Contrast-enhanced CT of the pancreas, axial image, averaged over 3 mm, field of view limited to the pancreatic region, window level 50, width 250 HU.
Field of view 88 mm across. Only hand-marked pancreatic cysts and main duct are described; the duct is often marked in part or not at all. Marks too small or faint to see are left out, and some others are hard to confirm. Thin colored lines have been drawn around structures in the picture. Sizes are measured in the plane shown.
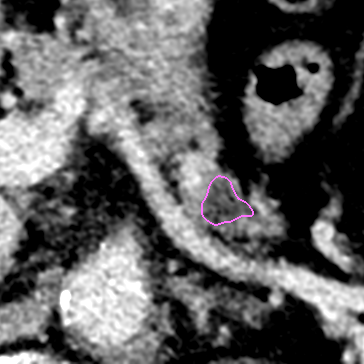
{"outlines": "The structure outlined in pink is a cystic lesion of the pancreas.", "cysts": "A cystic lesion is seen in the pancreas; it measures about 12 x 10 mm here.", "measurements": "Its attenuation is about 5 HU.", "impression": "Pancreatic cystic lesion."}